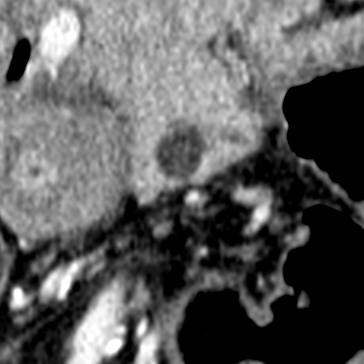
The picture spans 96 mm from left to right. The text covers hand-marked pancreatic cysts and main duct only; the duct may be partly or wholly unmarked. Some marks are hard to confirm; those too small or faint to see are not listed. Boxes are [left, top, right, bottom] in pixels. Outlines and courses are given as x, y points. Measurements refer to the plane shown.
Portal venous phase CT of the upper abdomen, coronal reconstruction, averaged over 3 mm, soft-tissue window.
{"cysts": "Pancreatic cystic lesion, about 1.6 x 1.2 cm in this plane.", "measurements": "Its attenuation is about 10 HU. It lies less than 1 mm from the main pancreatic duct on this image.", "main duct": "The main pancreatic duct meets this plane in two places, about 3 mm in diameter.", "position": "Cyst at [156, 124, 205, 180]. First duct segment: (176, 123). Position of the second duct segment: (233, 135).", "impression": "Pancreatic cystic lesion. Main duct up to about 3 mm wide where seen."}